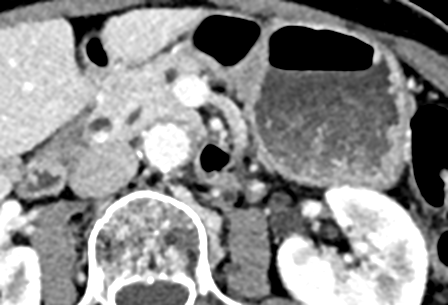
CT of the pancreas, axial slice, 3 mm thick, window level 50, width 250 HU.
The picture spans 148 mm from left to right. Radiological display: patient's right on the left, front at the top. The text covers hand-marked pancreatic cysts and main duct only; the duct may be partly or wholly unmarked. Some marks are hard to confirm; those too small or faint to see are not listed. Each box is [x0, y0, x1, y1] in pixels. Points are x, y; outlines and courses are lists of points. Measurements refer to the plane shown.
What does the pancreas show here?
This slice does not pass through a cyst. The main pancreatic duct is cut across, about 3 mm in caliber. Main duct at (134, 116).